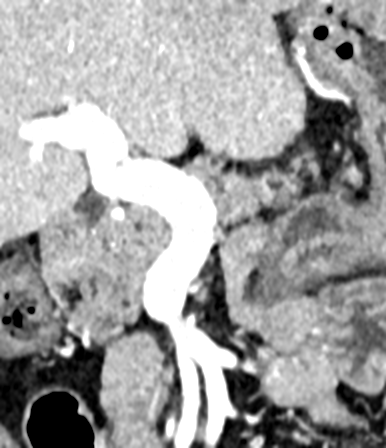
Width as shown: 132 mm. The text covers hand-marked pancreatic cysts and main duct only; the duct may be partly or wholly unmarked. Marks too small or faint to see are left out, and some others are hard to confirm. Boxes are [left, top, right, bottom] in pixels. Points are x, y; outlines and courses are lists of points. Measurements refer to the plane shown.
Portal venous CT of the pancreas, coronal reformatted image, window level 50, width 300 HU.
Pancreatic cyst, about 3 mm in this plane. The main duct is cut in three separate segments on this plane, 2 to 4 mm in diameter. Position of the cyst: (149, 262). Position of the first duct segment: (126, 204). Second duct segment at (138, 227). Third duct segment: (220, 189).